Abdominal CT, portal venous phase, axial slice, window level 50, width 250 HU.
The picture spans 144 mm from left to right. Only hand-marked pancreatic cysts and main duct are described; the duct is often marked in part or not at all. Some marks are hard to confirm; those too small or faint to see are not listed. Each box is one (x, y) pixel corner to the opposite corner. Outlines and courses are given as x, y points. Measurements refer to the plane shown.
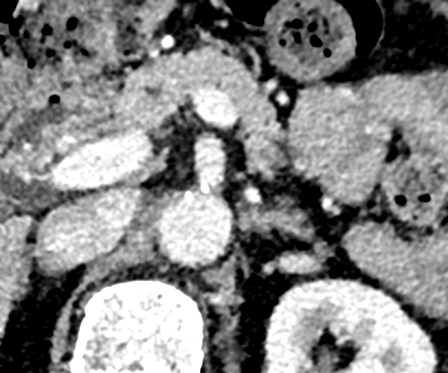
On this image: The main pancreatic duct is cut across, about 3 mm in caliber. Position of the main duct: (148, 91).
Conclusion: Main pancreatic duct up to about 3 mm in this view.